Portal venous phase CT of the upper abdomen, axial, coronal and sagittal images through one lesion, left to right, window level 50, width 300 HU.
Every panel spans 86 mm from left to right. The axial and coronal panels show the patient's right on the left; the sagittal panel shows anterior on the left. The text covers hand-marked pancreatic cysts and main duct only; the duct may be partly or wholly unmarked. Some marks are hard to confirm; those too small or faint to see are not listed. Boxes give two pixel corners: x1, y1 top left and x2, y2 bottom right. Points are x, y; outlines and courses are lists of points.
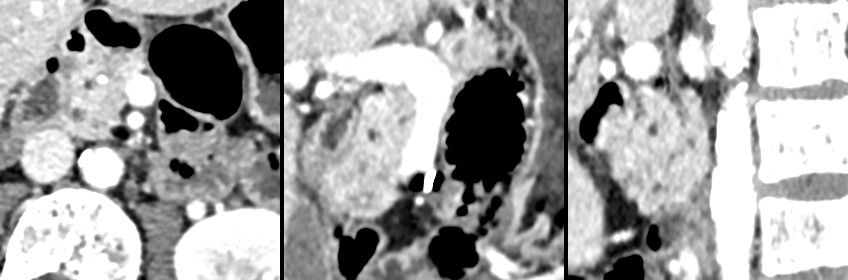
FINDINGS: All three panels show a cyst in the pancreas. Here it spans about 3 mm from side to side, 3 mm from front to back and 5 mm from top to bottom. The main duct can be seen on the coronal panel, about 2 mm in diameter. At its closest the lesion is about 7 mm from the main duct. Cyst on the axial panel at (88, 84). Cyst on the coronal panel: (372, 136). Cyst on the sagittal panel: (653, 129).
Summary: Pancreatic cyst, up to 5 mm.